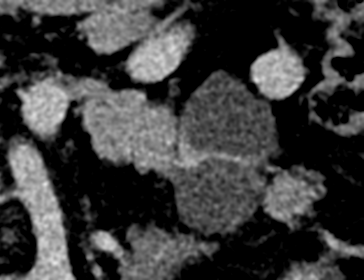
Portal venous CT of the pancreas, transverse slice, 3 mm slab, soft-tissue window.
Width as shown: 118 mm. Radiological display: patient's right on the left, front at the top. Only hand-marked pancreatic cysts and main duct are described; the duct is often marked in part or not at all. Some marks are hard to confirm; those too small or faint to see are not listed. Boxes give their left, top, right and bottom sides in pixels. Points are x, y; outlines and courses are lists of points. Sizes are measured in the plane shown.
- Cysts: This slice shows a cystic lesion in the pancreas, about 53 x 31 mm.
- Measurements: It measures about 5 HU.
- Position: Cyst at left=175, top=71, right=275, bottom=233.
- Impression: Pancreatic cystic lesion, up to 53 mm.